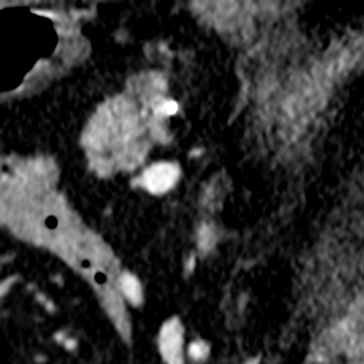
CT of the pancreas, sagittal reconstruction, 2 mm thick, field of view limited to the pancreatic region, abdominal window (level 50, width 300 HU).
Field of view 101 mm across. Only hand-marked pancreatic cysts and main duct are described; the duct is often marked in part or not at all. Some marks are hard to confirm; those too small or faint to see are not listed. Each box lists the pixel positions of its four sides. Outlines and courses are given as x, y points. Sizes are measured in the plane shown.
Findings: There is a pancreatic cyst, measuring about 10 by 8 mm on this plane. Its attenuation is about 15 HU. The edge of the cyst runs through (140, 72) (146, 73) (153, 79) (152, 87) (146, 96) (146, 101) (142, 108) (138, 108) (126, 97) (129, 89) (126, 82) (127, 78).
Impression: Cyst in the pancreas.